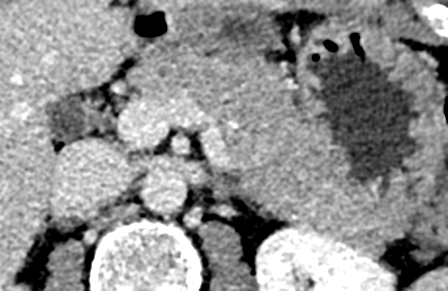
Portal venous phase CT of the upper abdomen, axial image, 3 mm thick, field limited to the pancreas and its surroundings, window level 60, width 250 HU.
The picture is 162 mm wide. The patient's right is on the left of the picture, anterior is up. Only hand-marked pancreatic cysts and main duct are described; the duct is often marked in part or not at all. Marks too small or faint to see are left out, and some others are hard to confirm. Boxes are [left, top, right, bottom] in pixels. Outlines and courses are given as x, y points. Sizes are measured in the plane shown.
Findings: This slice does not pass through a cyst. The main duct crosses this plane, about 2 mm in caliber. Position of the main duct: (162, 72).
IMPRESSION: Main duct up to about 2 mm wide where seen.